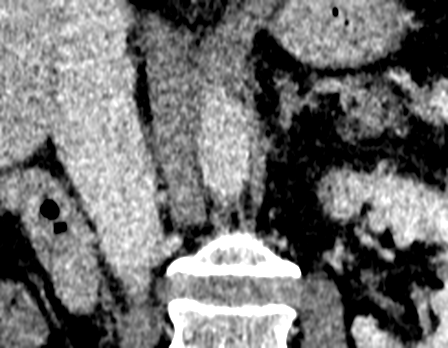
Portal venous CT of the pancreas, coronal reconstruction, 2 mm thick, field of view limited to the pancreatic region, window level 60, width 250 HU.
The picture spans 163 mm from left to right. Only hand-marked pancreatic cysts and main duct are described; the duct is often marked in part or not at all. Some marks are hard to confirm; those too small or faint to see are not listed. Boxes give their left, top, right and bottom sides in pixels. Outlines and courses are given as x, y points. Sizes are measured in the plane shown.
There are two pancreatic cysts in view. From left to right on the picture: The first is about 5 mm. The second measures about 7 by 3 mm. First cyst at left=348, top=118, right=360, bottom=127. Position of the second cyst: left=381, top=101, right=389, bottom=118.